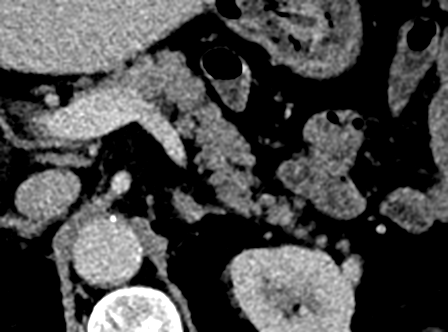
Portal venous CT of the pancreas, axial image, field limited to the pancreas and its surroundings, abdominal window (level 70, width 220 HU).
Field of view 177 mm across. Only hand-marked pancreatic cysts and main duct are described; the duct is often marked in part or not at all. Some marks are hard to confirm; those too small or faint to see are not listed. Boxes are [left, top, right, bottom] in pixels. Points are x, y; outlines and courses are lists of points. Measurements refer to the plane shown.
Findings: A cystic lesion is seen in the pancreas; it measures about 11 by 6 mm here. The edge of the cyst runs through 161,93 164,93 166,101 173,106 173,112 169,115 163,114 160,108 151,99 152,97.
Summary: Cystic lesion in the pancreas.